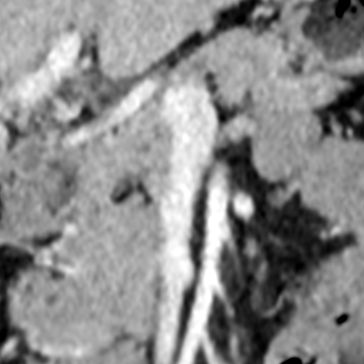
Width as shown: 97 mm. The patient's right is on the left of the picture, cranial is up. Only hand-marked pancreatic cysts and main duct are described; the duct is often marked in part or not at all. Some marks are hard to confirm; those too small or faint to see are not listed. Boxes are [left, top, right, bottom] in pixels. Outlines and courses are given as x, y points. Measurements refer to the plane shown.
Portal venous phase CT of the upper abdomen, coronal reformatted image, averaged over 2 mm, field of view limited to the pancreatic region, window level 50, width 300 HU.
On this image: A cystic lesion is seen in the pancreas; it measures about 11 by 7 mm here. The main duct crosses this plane, about 3 mm in caliber. Outline of the cyst: 127,176 133,181 139,182 148,194 149,198 147,200 144,200 137,192 119,203 111,199 111,191 122,185. Position of the main duct: (144, 147).
IMPRESSION: 11 mm cystic lesion in the pancreas. Main pancreatic duct up to about 3 mm in this view.